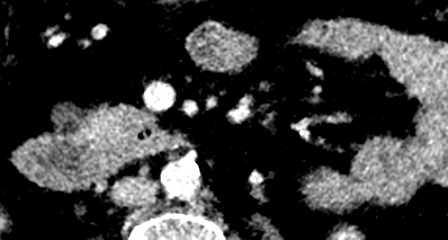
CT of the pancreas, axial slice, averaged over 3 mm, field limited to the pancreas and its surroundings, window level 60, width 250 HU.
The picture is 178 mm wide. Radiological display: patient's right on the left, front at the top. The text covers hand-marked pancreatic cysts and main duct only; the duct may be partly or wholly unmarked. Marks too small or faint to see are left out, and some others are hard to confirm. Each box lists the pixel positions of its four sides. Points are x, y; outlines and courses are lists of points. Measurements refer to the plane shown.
A cystic lesion is seen in the pancreas; it measures about 13 by 10 mm here. Its attenuation is about 30 HU. Position of the cyst: left=53, top=102, right=82, bottom=131.